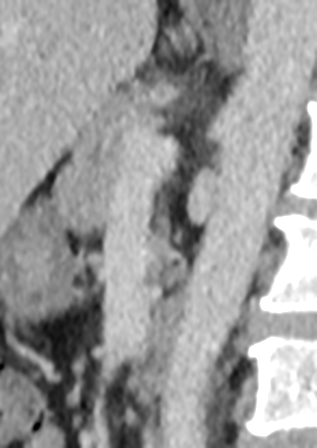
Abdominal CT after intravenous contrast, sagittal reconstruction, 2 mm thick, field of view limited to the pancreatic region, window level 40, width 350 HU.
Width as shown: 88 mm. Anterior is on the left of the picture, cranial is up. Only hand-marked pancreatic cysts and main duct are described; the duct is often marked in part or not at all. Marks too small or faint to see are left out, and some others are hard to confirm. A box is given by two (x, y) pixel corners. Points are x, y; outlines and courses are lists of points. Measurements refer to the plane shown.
This plane does not pass through a cyst. The main pancreatic duct is cut across, about 2 mm wide. Main duct at (94, 156).